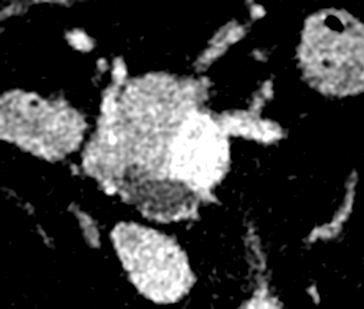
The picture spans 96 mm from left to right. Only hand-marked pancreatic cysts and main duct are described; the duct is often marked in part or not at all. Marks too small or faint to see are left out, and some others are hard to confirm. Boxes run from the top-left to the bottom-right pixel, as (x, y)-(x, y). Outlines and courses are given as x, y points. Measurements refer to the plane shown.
Abdominal CT, portal venous phase, axial slice, 3 mm slab, field limited to the pancreas and its surroundings, abdominal window (level 50, width 250 HU).
{"cysts": "Pancreatic cyst, about 21 by 10 mm in this plane.", "measurements": "Its attenuation is about 5 HU.", "position": "Cyst at (114, 166)-(190, 217).", "impression": "21 mm cyst in the pancreas."}